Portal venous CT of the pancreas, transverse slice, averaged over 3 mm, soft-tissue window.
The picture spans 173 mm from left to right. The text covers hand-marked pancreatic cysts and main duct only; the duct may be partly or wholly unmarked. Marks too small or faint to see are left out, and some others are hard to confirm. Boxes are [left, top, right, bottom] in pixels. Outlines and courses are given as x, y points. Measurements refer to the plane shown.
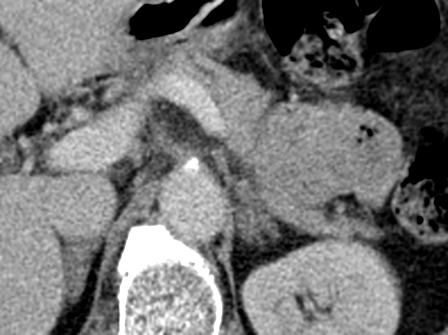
- Cysts: No pancreatic cyst is seen on this slice.
- Main duct: The main pancreatic duct is cut across, about 3 mm in caliber.
- Position: Main duct at (206, 72).
- Impression: Main pancreatic duct up to about 3 mm in this view.